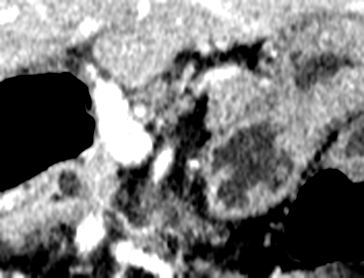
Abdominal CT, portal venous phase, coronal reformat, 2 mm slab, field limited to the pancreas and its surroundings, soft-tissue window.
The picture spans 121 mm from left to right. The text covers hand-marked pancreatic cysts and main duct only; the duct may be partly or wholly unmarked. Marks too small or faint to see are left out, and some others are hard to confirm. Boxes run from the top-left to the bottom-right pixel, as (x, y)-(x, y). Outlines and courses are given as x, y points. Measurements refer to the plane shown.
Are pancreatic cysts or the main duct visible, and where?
There is a pancreatic cyst, measuring about 1.2 x 1.0 cm on this plane. Its attenuation is about 25 HU. Outline of the cyst: (65, 170) (74, 171) (78, 175) (82, 194) (73, 198) (54, 201) (52, 197) (58, 190) (57, 177).